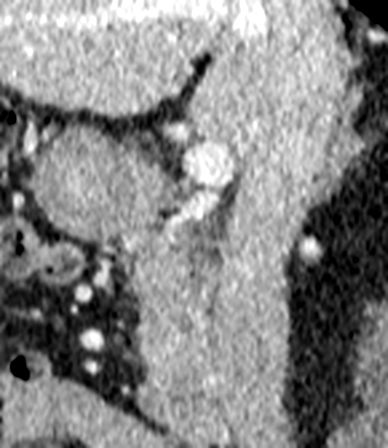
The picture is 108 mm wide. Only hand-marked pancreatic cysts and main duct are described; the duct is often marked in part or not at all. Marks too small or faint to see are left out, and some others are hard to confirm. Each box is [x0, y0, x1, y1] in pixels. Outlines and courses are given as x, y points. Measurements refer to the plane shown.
Portal venous phase CT of the upper abdomen, sagittal reformatted image, averaged over 2 mm, field of view limited to the pancreatic region, window level 40, width 350 HU.
FINDINGS: This plane does not pass through a cyst. The main pancreatic duct is cut across, about 4 mm in caliber. Position of the main duct: (186, 326).
Impression: Main pancreatic duct up to about 4 mm in this view.